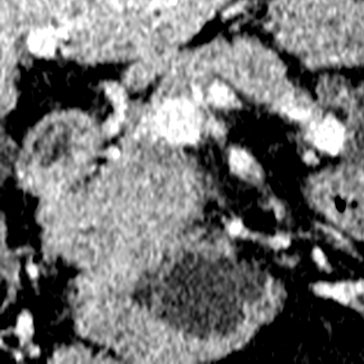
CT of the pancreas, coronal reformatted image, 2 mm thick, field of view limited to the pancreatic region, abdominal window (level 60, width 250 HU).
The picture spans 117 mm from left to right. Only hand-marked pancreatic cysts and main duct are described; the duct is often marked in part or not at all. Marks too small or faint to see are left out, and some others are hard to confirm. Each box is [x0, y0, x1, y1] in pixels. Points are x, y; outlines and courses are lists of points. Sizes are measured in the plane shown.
There is a pancreatic cyst, measuring about 36 x 27 mm on this plane. It measures about 0 HU. The edge of the cyst runs through 185,252 198,252 218,261 244,258 260,268 261,282 266,291 260,297 241,303 239,312 241,319 235,331 219,332 207,338 198,338 163,322 161,292 163,285 155,278 167,265 168,260 172,263 176,257.